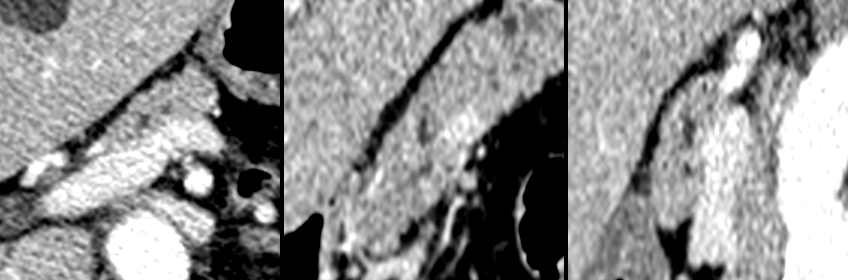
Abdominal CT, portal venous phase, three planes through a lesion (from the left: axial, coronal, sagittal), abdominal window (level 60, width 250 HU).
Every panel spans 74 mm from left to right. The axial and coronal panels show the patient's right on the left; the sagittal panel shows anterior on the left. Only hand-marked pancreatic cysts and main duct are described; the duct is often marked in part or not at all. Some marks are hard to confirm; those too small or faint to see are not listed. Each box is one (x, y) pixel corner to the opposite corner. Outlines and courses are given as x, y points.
Findings: The three planes cross in a pancreatic cystic lesion. Dimensions on these planes: 4 (transverse) x 4 (AP) x 7 (craniocaudal) mm. The main pancreatic duct is visible on the coronal panel, about 2 mm wide. Cyst on the axial panel at (146, 121). Cyst on the coronal panel at (418, 117) to (431, 141). Cyst on the sagittal panel at (683, 119) to (697, 140).
Impression: 7 mm cystic lesion in the pancreas.